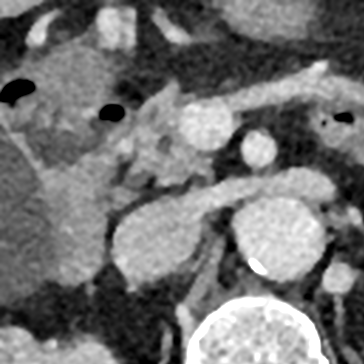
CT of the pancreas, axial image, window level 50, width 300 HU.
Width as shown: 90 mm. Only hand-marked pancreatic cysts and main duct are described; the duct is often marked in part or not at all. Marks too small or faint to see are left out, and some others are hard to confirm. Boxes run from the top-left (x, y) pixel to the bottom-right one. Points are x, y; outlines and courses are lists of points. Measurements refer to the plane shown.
- Cysts: This slice shows a cyst in the pancreas, about 4 mm.
- Measurements: The distance from it to the main pancreatic duct is about 5 mm.
- Main duct: The main duct crosses this plane, about 3 mm in diameter.
- Position: Cyst at (152, 114). Main duct: (164, 143).
- Impression: Pancreatic cyst. Main pancreatic duct up to about 3 mm in this view.